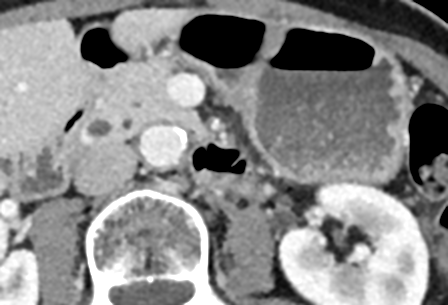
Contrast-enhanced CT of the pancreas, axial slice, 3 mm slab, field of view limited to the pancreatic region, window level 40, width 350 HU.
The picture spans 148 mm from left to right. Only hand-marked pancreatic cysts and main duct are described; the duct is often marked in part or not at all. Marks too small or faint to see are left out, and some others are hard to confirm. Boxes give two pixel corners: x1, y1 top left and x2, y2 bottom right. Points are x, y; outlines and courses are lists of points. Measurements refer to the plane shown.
- Cysts: No pancreatic cyst is seen on this slice.
- Main duct: The main duct crosses this plane, about 3 mm in diameter.
- Position: Position of the main duct: (126, 123).
- Impression: Main duct up to about 3 mm wide where seen.